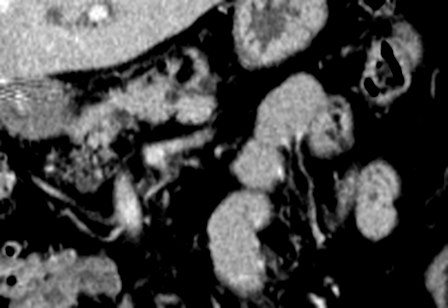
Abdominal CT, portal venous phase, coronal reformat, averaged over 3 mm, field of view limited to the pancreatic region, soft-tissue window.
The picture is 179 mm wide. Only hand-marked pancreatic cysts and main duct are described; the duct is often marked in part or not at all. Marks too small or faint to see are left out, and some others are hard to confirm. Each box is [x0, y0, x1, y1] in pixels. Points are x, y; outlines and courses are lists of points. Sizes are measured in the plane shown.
- Cysts: Three pancreatic cystic lesions are seen on this plane. From left to right on the picture: The first measures about 6 by 4 mm. The second measures about 8 x 6 mm. The third is about 7 by 6 mm.
- Position: First cyst: [112, 109, 127, 117]. Position of the second cyst: [165, 85, 179, 103]. Third cyst at [199, 76, 212, 92].
- Impression: Three cystic lesions of the pancreas on this image.